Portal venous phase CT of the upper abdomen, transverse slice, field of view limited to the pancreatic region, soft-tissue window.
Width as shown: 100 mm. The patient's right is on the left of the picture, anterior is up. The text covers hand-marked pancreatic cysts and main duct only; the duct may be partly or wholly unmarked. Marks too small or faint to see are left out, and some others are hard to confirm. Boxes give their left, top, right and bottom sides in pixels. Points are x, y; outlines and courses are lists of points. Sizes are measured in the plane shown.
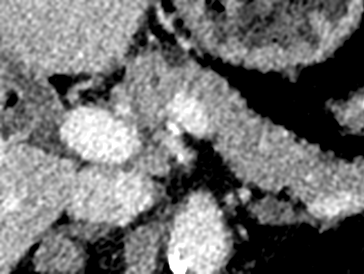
There are two pancreatic cysts in view. They are listed from left to right on the picture. The first is about 3 mm. The second measures about 8 by 6 mm. First cyst at (154, 81). Second cyst: left=163, top=45, right=186, bottom=69.